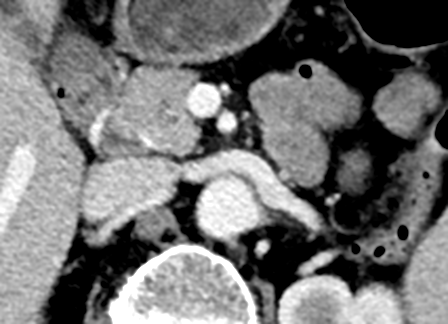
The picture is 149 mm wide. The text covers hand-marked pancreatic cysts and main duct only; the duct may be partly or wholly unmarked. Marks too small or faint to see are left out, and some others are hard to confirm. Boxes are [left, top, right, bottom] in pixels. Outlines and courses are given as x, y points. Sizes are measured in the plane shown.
Abdominal CT after intravenous contrast, axial slice, averaged over 3 mm, field limited to the pancreas and its surroundings, abdominal window (level 60, width 250 HU).
No pancreatic cyst is seen on this slice. The main pancreatic duct meets this plane in two places, about 3 mm in caliber. First duct segment at (164, 103). Position of the second duct segment: (159, 114).